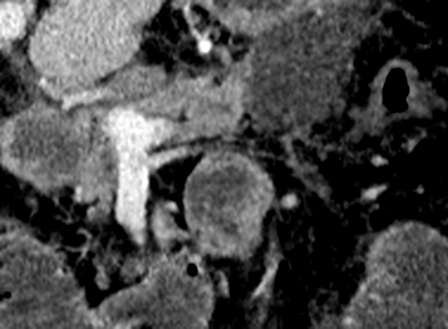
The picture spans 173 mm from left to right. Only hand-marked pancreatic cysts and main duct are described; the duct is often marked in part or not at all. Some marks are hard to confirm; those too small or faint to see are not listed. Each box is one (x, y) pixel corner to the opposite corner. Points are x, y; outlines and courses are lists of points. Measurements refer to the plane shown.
Portal venous CT of the pancreas, coronal reformat, 3 mm slab, soft-tissue window.
The main pancreatic duct meets this plane in two places, 4 to 8 mm in diameter. First duct segment: (107, 156). Second duct segment: (228, 108).